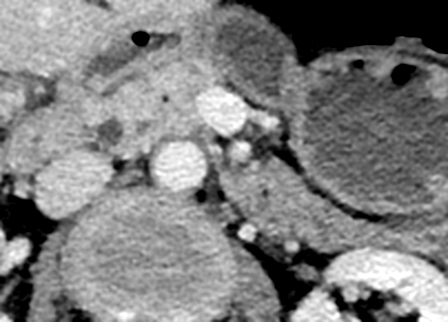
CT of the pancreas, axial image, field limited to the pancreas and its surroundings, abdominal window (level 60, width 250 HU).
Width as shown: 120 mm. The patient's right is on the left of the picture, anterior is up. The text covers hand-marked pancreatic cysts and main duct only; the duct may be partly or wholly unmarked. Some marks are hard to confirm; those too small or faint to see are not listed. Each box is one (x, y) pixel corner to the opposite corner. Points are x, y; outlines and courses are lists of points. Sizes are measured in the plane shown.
Description: No pancreatic cyst is seen on this slice. The main duct crosses this plane, about 2 mm in caliber. Position of the main duct: (142, 127).
Summary: Main pancreatic duct up to about 2 mm in this view.